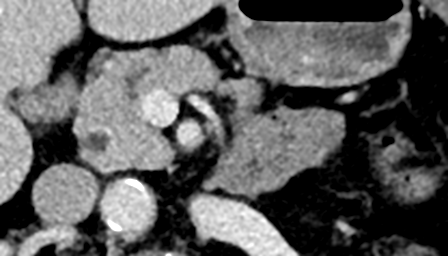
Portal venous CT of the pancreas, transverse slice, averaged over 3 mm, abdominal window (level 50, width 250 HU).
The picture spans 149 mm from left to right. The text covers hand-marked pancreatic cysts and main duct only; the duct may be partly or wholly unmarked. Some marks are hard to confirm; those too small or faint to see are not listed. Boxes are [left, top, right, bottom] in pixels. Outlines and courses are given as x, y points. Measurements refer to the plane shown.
The main duct crosses this plane, about 2 mm wide. Position of the main duct: (144, 71).